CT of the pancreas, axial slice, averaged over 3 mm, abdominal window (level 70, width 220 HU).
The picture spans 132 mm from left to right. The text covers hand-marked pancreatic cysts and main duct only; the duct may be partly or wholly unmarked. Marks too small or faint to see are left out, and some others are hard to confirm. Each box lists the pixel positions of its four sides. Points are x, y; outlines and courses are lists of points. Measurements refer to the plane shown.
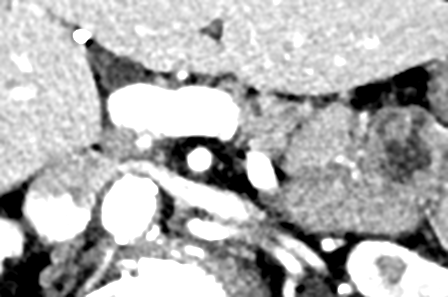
No pancreatic cyst is seen on this slice. The main pancreatic duct is cut across, about 2 mm in diameter. Position of the main duct: (256, 108).